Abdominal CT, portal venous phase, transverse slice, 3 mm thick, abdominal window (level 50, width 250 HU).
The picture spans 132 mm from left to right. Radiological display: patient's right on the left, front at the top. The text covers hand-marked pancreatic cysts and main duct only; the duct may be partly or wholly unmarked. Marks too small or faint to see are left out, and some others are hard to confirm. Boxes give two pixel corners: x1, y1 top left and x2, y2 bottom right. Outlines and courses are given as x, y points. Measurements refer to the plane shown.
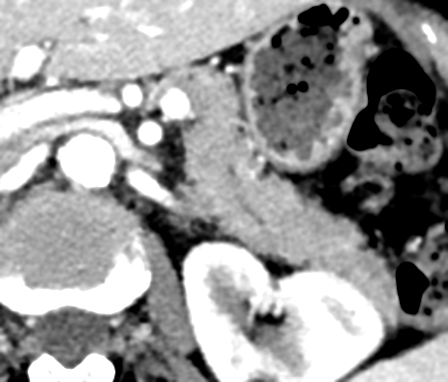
{"cysts": "This slice does not pass through a cyst.", "main duct": "The main duct is cut in two separate segments on this slice, about 3 mm wide.", "position": "First duct segment at (231, 171). Course of the second duct segment: 240,199 266,231.", "impression": "Main pancreatic duct up to about 3 mm in this view."}